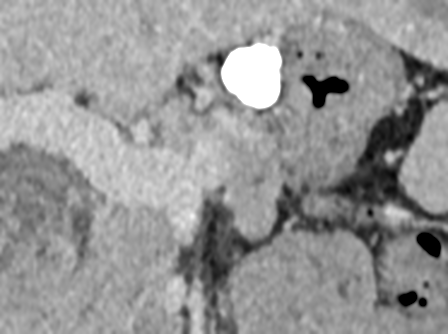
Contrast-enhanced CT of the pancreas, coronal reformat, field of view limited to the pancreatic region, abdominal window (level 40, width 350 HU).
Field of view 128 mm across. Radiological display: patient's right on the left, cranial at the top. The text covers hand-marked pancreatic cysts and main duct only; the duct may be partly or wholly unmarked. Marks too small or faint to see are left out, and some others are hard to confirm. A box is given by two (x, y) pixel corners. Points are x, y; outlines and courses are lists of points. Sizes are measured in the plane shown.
- Main duct: The main pancreatic duct is cut across, about 2 mm in diameter.
- Position: Main duct at (259, 179).
- Impression: Main pancreatic duct up to about 2 mm in this view.